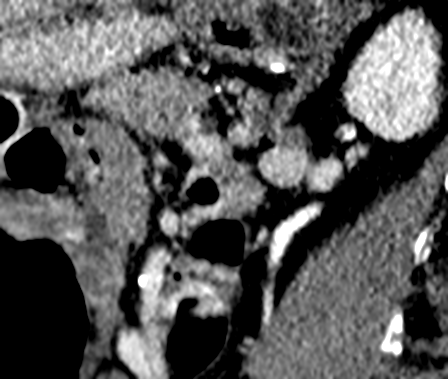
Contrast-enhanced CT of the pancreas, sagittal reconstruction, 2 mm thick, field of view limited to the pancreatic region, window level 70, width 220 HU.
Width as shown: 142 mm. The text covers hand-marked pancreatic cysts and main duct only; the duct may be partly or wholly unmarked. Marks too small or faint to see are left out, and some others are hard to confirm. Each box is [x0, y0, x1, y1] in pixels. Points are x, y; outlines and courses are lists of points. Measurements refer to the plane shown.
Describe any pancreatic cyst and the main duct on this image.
This plane does not pass through a cyst. The main pancreatic duct is cut across, about 4 mm in diameter. Position of the main duct: (137, 94).